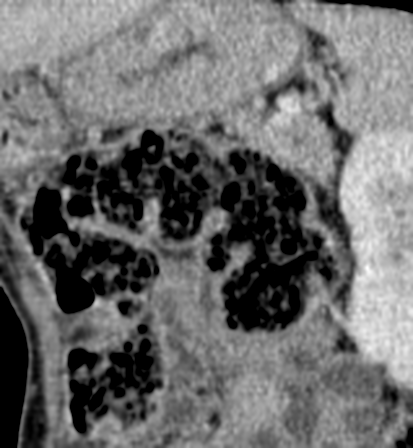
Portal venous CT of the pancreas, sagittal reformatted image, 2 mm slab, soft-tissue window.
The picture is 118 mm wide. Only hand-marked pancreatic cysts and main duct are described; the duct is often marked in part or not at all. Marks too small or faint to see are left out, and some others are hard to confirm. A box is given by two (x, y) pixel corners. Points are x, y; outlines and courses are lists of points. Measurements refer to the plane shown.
FINDINGS: This plane does not pass through a cyst. The main duct crosses this plane, about 3 mm in diameter. Position of the main duct: (297, 140).
Summary: Main pancreatic duct up to about 3 mm in this view.